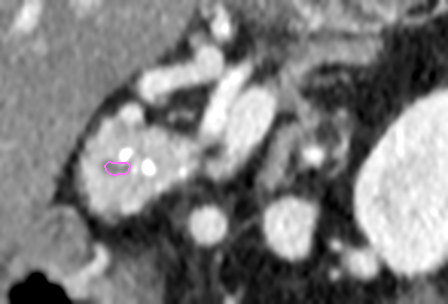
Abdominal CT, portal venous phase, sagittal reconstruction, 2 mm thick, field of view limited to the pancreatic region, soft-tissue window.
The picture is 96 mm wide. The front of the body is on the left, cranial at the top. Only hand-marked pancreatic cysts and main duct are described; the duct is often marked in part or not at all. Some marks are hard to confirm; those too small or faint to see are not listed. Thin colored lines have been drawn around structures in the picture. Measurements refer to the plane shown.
The structure outlined in pink is the main pancreatic duct. This plane does not pass through a cyst. The main pancreatic duct is cut across, about 2 mm wide.